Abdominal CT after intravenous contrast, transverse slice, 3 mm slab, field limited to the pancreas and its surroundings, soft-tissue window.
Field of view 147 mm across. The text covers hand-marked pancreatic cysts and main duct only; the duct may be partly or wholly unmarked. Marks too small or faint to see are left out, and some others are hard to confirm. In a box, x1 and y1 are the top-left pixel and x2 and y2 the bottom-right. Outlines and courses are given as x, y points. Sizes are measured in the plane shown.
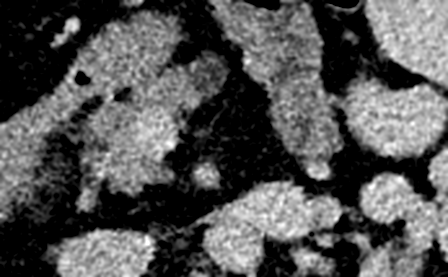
A cystic lesion is seen in the pancreas; it measures about 12 by 11 mm here. It measures about 5 HU. The edge of the cyst runs through 202,58 219,61 222,63 224,68 222,81 219,86 212,91 203,92 198,90 194,87 189,78 189,74 194,70 197,62.